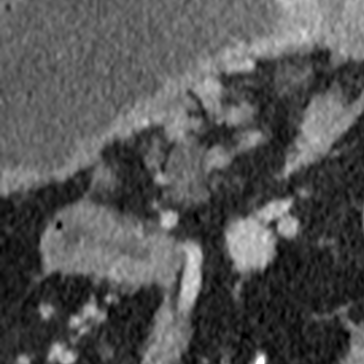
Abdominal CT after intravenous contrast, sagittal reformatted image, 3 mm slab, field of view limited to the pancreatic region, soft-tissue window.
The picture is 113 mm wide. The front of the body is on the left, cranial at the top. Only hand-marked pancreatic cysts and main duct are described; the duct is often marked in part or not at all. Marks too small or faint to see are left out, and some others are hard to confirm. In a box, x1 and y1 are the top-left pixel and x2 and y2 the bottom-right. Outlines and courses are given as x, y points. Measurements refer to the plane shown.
Description: A cystic lesion is seen in the pancreas; it measures about 2.0 x 1.3 cm here. Its attenuation is about 5 HU. Cyst: x1=164 y1=139 x2=207 y2=201.
Conclusion: Cystic lesion in the pancreas.